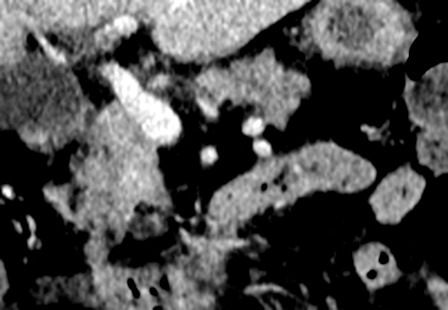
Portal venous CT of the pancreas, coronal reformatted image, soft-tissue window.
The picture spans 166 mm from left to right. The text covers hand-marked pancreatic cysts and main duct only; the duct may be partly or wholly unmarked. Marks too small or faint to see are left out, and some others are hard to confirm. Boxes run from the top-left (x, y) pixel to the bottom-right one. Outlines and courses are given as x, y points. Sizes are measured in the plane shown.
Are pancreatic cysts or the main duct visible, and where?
A cyst is seen in the pancreas; it measures about 15 x 9 mm here. It measures about 5 HU. Cyst at (129, 202) to (152, 241).